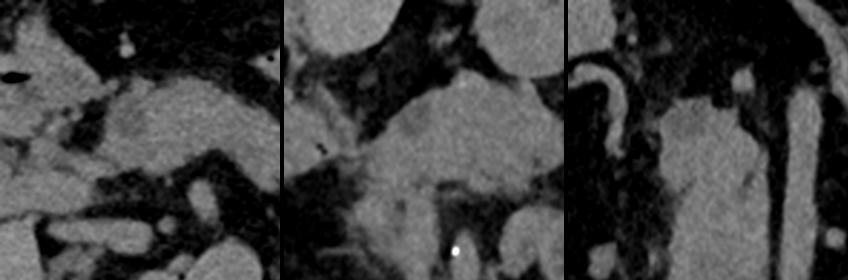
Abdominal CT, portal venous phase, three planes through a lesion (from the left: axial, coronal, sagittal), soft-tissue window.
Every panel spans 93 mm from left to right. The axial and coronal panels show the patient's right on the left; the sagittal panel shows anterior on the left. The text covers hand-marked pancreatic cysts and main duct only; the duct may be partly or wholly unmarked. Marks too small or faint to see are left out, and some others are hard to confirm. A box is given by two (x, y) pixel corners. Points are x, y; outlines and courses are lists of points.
Description: Pancreatic cystic lesion, seen in three planes. Here it spans about 11 mm from side to side, 13 mm from front to back and 12 mm from top to bottom. Volume: about 0.83 mL. Its attenuation is about 10 HU. The edge of the cyst on the axial panel runs through (129, 101) (135, 102) (142, 110) (145, 116) (145, 131) (137, 136) (124, 137) (118, 131) (114, 122) (119, 108). The edge of the cyst on the coronal panel runs through (424, 101) (429, 102) (430, 119) (427, 129) (425, 131) (417, 132) (411, 136) (402, 135) (398, 130) (399, 115) (413, 109). The edge of the cyst on the sagittal panel runs through (695, 104) (702, 105) (707, 115) (703, 124) (704, 133) (701, 135) (685, 134) (678, 137) (673, 132) (669, 124) (670, 118) (678, 111) (688, 110).
Summary: 13 mm cystic lesion in the pancreas.